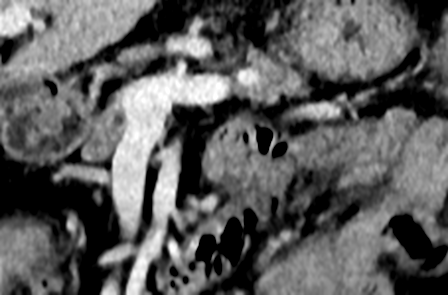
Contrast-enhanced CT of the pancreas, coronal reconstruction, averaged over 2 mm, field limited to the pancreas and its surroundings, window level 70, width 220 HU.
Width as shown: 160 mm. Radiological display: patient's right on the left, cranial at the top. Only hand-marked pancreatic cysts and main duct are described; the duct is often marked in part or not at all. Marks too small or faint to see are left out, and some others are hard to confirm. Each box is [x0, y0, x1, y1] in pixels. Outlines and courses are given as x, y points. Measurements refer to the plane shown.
{"main duct": "The main duct crosses this plane, about 3 mm in diameter.", "position": "Position of the main duct: (118, 119).", "impression": "Main duct up to about 3 mm wide where seen."}